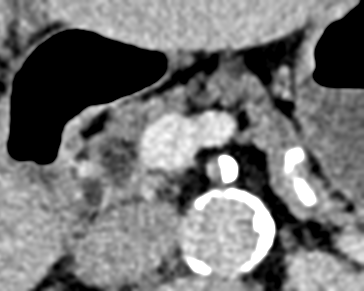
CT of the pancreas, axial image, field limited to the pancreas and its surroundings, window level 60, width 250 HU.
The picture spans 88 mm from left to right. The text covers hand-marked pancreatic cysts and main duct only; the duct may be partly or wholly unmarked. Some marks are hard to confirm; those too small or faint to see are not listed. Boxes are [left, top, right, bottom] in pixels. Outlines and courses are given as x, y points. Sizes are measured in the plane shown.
FINDINGS: There is a pancreatic cyst, measuring about 5 mm on this slice. The main duct crosses this plane, about 3 mm in diameter. Position of the cyst: [224, 61, 243, 78]. Main duct at (138, 121).
IMPRESSION: Pancreatic cyst. Main duct up to about 3 mm wide where seen.